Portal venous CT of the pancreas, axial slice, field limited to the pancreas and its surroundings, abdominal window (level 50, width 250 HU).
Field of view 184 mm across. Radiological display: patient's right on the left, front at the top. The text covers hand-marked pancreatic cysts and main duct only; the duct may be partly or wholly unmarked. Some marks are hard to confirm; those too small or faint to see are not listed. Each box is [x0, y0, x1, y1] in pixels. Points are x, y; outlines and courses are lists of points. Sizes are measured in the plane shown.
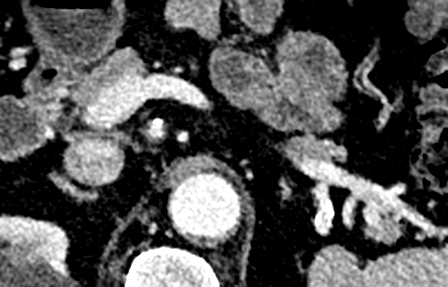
Description: No pancreatic cyst is seen on this slice. The main pancreatic duct is cut across, about 3 mm in caliber. Main duct: (113, 71).
IMPRESSION: Main pancreatic duct up to about 3 mm in this view.